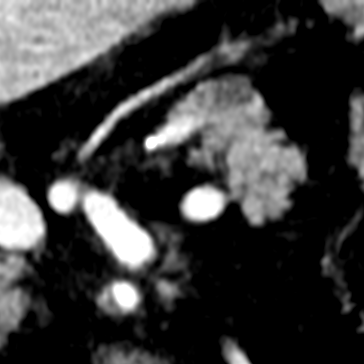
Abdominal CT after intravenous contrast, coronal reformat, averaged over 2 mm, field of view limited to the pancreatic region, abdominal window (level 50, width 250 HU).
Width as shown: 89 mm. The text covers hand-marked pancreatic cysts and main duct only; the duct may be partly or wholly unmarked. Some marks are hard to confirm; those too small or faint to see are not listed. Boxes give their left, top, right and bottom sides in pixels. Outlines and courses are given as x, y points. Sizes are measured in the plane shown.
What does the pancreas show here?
This plane shows a cyst in the pancreas, about 16 by 6 mm. Its attenuation is about 20 HU. Outline of the cyst: (241, 82) (251, 85) (255, 93) (250, 100) (239, 106) (216, 107) (209, 98) (198, 104) (192, 92) (206, 89) (218, 83).